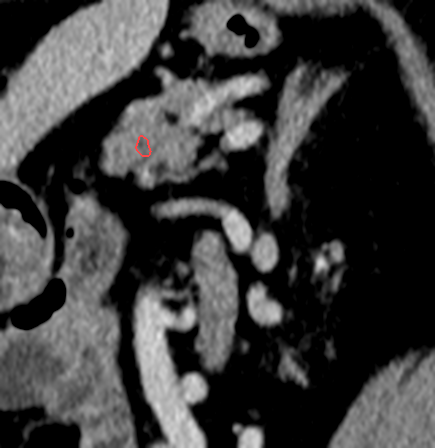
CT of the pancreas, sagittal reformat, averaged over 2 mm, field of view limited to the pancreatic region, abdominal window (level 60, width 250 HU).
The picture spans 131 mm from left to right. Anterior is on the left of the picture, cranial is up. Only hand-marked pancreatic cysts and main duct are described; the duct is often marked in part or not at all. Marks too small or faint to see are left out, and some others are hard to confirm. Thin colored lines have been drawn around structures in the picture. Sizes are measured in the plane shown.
Description: The red outline marks the main pancreatic duct. No pancreatic cyst is seen on this plane. The main pancreatic duct is cut across, about 3 mm in diameter.
Summary: Main pancreatic duct up to about 3 mm in this view.